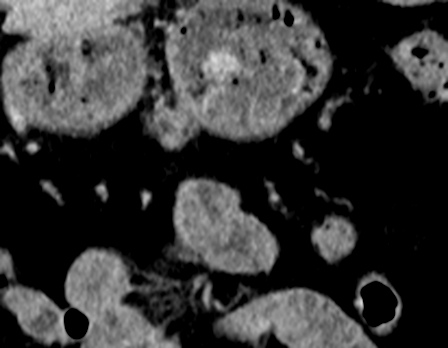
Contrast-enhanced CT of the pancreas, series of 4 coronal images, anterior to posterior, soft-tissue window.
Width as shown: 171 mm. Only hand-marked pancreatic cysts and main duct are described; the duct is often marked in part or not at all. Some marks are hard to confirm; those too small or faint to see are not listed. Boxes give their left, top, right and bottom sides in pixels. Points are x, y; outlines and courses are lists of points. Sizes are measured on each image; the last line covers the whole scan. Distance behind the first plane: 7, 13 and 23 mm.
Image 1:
One pancreatic cyst appears as two separate parts on this plane. From left to right on the picture: The first measures about 4 mm. The second measures about 4 mm. First part at (152, 130). Second part at (167, 130).
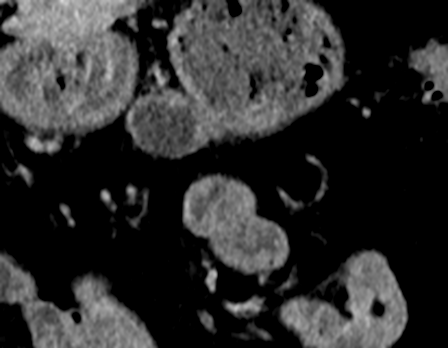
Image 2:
This plane shows a cyst in the pancreas, about 26 by 23 mm. It measures about 5 HU. Cyst at left=133, top=101, right=196, bottom=158.
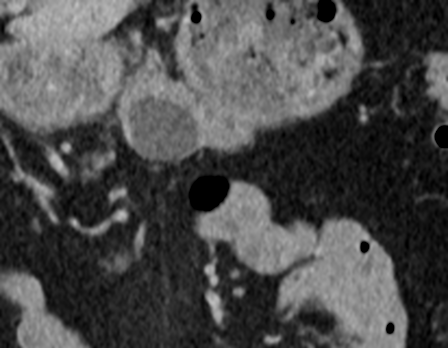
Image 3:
Pancreatic cyst, about 3.0 x 2.5 cm in this plane. Cyst: left=126, top=92, right=198, bottom=162.
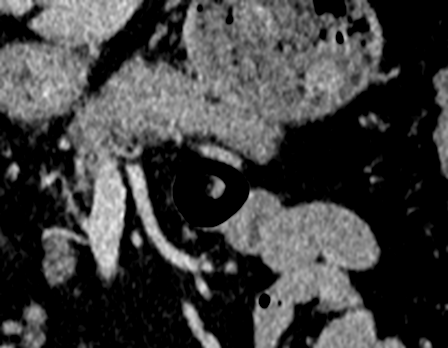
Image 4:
Pancreatic cyst, about 14 by 13 mm in this plane. Cyst at left=141, top=111, right=169, bottom=143.
Conclusion: One cyst in the pancreas, 32 mm.